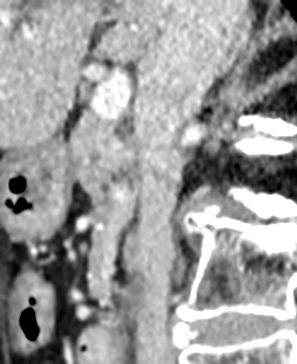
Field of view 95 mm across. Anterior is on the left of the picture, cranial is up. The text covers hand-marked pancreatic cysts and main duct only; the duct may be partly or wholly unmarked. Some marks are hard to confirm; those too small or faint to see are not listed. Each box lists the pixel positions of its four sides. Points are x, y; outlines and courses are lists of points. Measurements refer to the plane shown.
Abdominal CT after intravenous contrast, sagittal reconstruction, soft-tissue window.
This plane shows a cyst in the pancreas, about 7 by 6 mm. It lies about 10 mm from the main duct. The main pancreatic duct is cut across, about 2 mm in caliber. Cyst: left=116, top=115, right=133, bottom=136. Position of the main duct: (94, 158).